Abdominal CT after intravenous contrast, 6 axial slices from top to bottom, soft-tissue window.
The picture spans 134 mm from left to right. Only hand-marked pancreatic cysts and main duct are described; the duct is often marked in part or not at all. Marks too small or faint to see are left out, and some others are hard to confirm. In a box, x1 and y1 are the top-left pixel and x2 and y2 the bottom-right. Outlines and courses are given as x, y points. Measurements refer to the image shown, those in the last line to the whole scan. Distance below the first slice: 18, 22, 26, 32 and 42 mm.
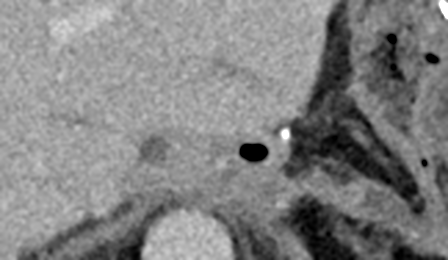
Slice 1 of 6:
Pancreatic cystic lesion, about 13 by 5 mm in this plane. Outline of the cyst: 373,191 387,194 395,200 402,208 404,217 401,220 395,220 387,211 372,206 368,202 367,197 368,194.
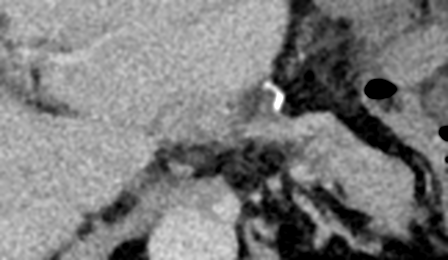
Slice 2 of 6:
A single pancreatic lesion appears as two separate cystic areas that join on other planes. They are listed from left to right, the upper first where one lies above another. The first is about 5 mm. The second measures about 4 mm. First part: x1=302 y1=135 x2=313 y2=147. Second part at (314, 164).
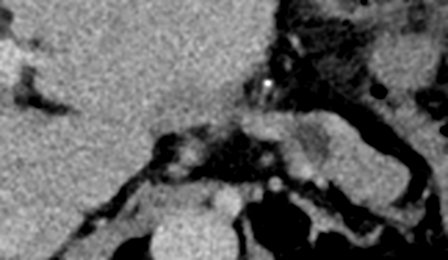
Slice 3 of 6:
This slice shows a cystic lesion in the pancreas, about 15 x 9 mm. Cyst at x1=288 y1=125 x2=328 y2=161.
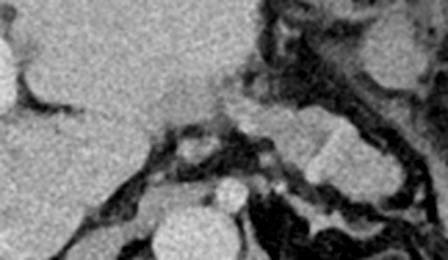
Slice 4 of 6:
This slice shows a cystic lesion in the pancreas, about 8 x 6 mm. Cyst at x1=310 y1=128 x2=330 y2=154.
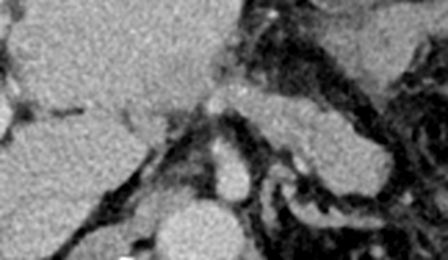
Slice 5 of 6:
No pancreatic cyst is seen on this slice. The main pancreatic duct runs in this plane for about 8 mm, about 2 mm in caliber. The main duct runs through 299,122 314,128.
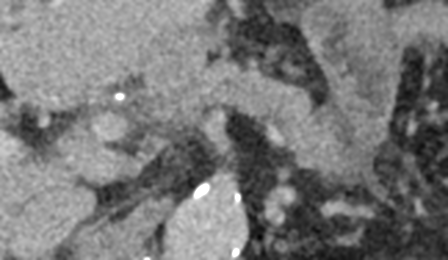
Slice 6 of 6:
No pancreatic cyst is seen on this slice. The main duct crosses this plane, about 2 mm wide. Main duct: (227, 81).
IMPRESSION: Two pancreatic cysts; the largest measures up to 20 mm. The main duct measures up to about 2 mm.